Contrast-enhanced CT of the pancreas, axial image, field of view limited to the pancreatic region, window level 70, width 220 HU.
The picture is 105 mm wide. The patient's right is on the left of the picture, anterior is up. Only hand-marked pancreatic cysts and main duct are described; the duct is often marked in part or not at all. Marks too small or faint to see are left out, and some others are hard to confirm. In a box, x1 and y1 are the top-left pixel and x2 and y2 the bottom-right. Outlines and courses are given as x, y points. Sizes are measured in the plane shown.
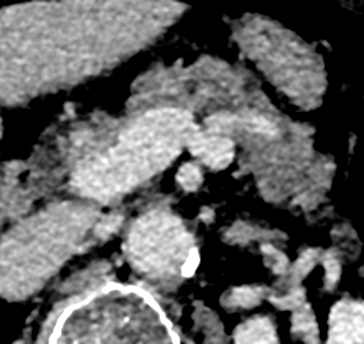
Pancreatic cystic lesion, about 4 mm in this plane. Cyst at (190, 85).